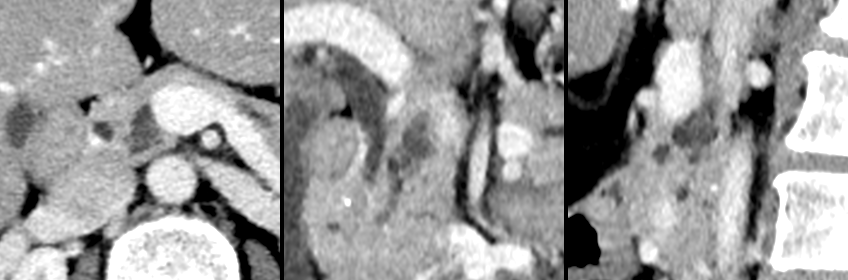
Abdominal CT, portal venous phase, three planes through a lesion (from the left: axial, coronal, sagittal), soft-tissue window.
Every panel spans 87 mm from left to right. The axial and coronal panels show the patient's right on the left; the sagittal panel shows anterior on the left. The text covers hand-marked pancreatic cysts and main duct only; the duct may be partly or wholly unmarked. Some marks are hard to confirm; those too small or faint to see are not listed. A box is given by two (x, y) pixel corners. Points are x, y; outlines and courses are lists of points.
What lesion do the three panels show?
Pancreatic cystic lesion, seen in three planes. On these planes it measures about 13 mm transverse, 16 mm anteroposterior and 20 mm craniocaudal. Volume: about 1.5 mL. One further cystic lesion is also in view. The central lesion measures about 45 HU, against about 110 HU in the tissue around it. The main pancreatic duct is visible on the axial, coronal and sagittal panels, 3 to 5 mm in caliber. The edge of the cyst on the axial panel runs through (145, 103) (150, 106) (162, 131) (163, 139) (159, 146) (131, 155) (128, 151) (125, 137) (131, 129) (130, 123) (134, 112) (139, 106). Outline of the cyst on the coronal panel: (414, 118) (418, 119) (427, 128) (434, 132) (435, 136) (433, 143) (437, 149) (437, 153) (425, 161) (418, 169) (405, 169) (401, 165) (400, 155) (397, 149) (402, 134) (410, 121). The edge of the cyst on the sagittal panel runs through (705, 104) (711, 104) (716, 114) (716, 122) (719, 131) (707, 153) (698, 160) (696, 166) (693, 166) (687, 162) (686, 156) (674, 145) (671, 130) (677, 122).